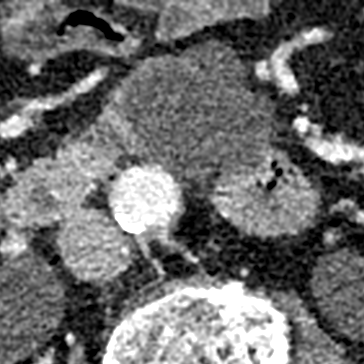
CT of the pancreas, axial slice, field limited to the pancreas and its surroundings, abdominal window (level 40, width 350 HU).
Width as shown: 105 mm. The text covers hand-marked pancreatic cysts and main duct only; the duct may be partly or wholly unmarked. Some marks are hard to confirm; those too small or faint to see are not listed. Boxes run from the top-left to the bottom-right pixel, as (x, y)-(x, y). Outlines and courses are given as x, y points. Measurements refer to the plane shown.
{"cysts": "Pancreatic cyst, about 46 by 42 mm in this plane.", "measurements": "It measures about 10 HU.", "position": "Position of the cyst: (117, 41)-(275, 185).", "impression": "46 mm cyst in the pancreas."}